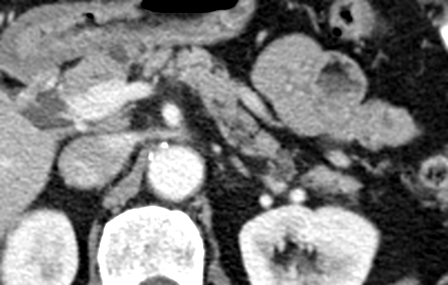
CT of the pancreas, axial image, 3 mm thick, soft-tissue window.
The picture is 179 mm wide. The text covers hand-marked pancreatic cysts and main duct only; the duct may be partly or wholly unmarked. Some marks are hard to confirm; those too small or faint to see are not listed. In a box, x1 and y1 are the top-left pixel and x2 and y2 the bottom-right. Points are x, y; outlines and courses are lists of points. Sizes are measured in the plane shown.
On this image: A cystic lesion is seen in the pancreas; it measures about 8 by 6 mm here. Its attenuation is about 15 HU. The distance from it to the main pancreatic duct is about 8 mm. The main pancreatic duct is cut across, about 2 mm wide. Position of the cyst: x1=109 y1=45 x2=126 y2=61. Main duct: (95, 75).
IMPRESSION: Cystic lesion in the pancreas. Main pancreatic duct up to about 2 mm in this view.